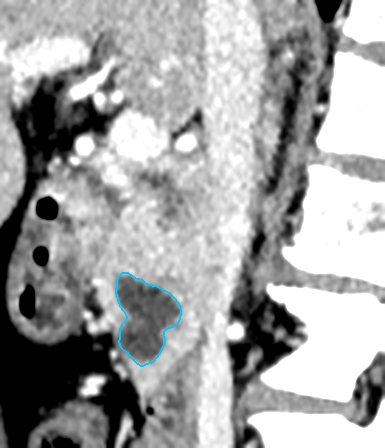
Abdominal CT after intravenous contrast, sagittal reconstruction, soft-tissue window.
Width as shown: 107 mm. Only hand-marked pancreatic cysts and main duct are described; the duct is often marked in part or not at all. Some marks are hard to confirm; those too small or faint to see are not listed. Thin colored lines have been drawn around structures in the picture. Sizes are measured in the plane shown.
FINDINGS: The blue outline marks a pancreatic cyst. A cystic lesion is seen in the pancreas; it measures about 26 x 17 mm here. It measures about 20 HU, against about 125 HU in the tissue around it.
Impression: 26 mm cystic lesion in the pancreas.